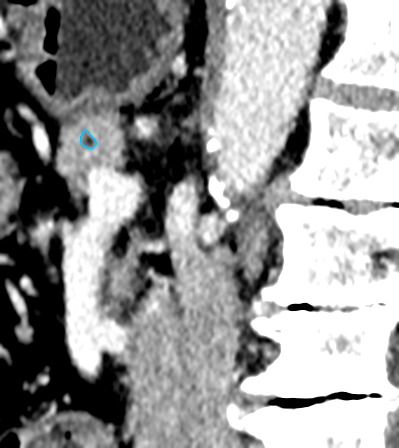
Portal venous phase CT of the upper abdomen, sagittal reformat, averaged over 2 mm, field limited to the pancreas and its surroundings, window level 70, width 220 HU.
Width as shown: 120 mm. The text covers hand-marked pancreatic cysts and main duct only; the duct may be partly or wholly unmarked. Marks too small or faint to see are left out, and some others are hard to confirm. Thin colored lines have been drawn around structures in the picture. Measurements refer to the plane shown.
Description: The structure outlined in blue is the main pancreatic duct. This plane does not pass through a cyst. The main duct crosses this plane, about 3 mm in diameter.
Conclusion: Main duct up to about 3 mm wide where seen.